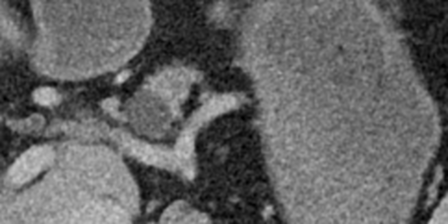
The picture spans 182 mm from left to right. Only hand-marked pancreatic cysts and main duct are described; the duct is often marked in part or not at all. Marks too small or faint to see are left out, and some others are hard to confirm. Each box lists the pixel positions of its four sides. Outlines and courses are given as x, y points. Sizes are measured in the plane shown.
Abdominal CT, portal venous phase, axial image, averaged over 3 mm, field limited to the pancreas and its surroundings, abdominal window (level 40, width 350 HU).
Description: This slice shows a cyst in the pancreas, about 20 by 18 mm. It measures about 5 HU. Outline of the cyst: (139, 91) (160, 98) (170, 111) (170, 117) (162, 127) (163, 131) (152, 138) (144, 134) (137, 133) (129, 123) (129, 117) (127, 113) (128, 101).
IMPRESSION: Cyst in the pancreas.